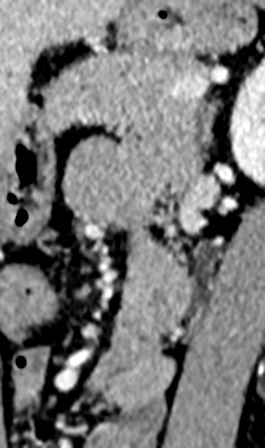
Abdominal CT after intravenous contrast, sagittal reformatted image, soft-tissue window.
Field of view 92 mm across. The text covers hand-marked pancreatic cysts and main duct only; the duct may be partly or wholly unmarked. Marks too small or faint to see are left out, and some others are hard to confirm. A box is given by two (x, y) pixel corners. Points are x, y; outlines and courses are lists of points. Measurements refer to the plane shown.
A cyst is seen in the pancreas; it measures about 4 mm here. The main pancreatic duct is cut across, about 2 mm in diameter. Position of the cyst: (138, 137). Main duct at (83, 86).